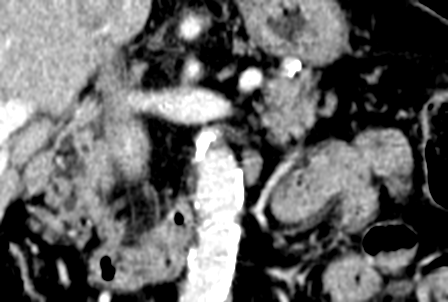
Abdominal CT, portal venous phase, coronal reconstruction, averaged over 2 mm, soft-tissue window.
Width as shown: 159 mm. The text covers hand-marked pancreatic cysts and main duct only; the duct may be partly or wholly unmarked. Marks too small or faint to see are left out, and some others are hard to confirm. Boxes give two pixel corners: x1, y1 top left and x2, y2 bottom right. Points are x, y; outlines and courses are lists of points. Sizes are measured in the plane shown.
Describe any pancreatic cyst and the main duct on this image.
A cyst is seen in the pancreas; it measures about 9 by 7 mm here. The main duct crosses this plane, about 2 mm wide. Cyst at x1=56 y1=158 x2=79 y2=177. Main duct: (294, 106).